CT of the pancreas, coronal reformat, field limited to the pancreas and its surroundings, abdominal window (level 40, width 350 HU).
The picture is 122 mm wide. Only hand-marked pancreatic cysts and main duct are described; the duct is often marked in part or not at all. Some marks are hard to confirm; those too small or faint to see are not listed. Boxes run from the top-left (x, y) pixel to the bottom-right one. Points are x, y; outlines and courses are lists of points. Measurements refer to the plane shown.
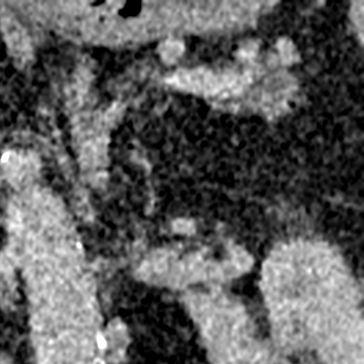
- Cysts: Pancreatic cyst, about 12 x 4 mm in this plane.
- Position: Outline of the cyst: 259,80 267,83 282,81 287,86 276,92 263,92 252,87 252,85.
- Impression: Pancreatic cyst.